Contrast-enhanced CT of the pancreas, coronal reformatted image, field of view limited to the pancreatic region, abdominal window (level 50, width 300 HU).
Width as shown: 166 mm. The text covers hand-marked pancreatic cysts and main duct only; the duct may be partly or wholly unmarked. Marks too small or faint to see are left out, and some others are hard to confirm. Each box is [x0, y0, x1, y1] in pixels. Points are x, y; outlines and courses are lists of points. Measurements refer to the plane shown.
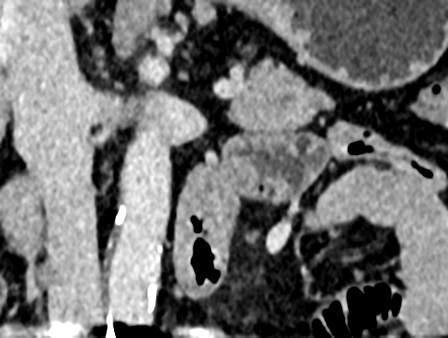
FINDINGS: No pancreatic cyst is seen on this plane. The main pancreatic duct is cut across, about 3 mm in caliber. Position of the main duct: (286, 97).
Summary: Main pancreatic duct up to about 3 mm in this view.